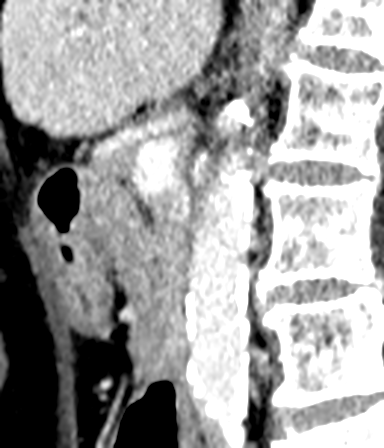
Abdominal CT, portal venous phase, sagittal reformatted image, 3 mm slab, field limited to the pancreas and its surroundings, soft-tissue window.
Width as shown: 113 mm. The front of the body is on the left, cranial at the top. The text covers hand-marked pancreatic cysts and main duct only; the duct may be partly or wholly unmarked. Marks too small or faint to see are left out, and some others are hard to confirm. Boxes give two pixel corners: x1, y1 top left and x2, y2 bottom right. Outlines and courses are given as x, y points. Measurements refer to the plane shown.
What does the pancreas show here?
This plane does not pass through a cyst. The main pancreatic duct meets this plane in two places, about 4 mm wide. First duct segment at (122, 181). Course of the second duct segment: 135,196 151,227.